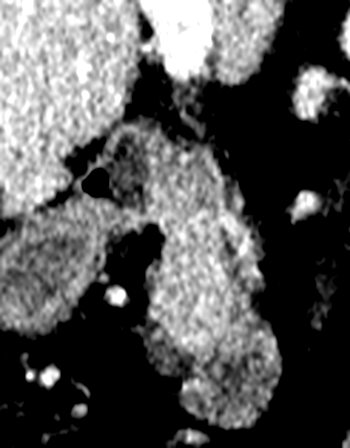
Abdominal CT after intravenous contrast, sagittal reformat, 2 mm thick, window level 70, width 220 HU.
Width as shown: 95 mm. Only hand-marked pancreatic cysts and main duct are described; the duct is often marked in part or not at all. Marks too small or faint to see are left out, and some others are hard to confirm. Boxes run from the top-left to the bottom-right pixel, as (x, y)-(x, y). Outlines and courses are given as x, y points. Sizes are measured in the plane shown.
- Cysts: This plane shows a cyst in the pancreas, about 12 by 11 mm.
- Measurements: It measures about 30 HU.
- Position: Position of the cyst: (149, 339)-(192, 378).
- Impression: 12 mm cyst in the pancreas.